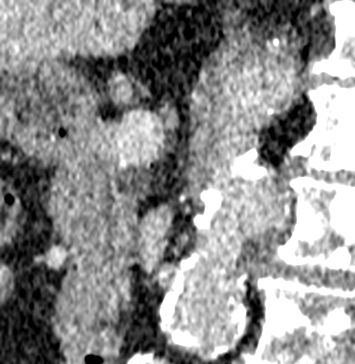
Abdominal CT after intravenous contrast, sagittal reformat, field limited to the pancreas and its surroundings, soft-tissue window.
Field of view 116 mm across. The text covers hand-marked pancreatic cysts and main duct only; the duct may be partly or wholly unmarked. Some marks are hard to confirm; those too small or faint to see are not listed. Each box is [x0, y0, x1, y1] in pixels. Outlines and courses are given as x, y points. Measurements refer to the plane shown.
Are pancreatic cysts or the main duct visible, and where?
Pancreatic cystic lesion, about 12 x 9 mm in this plane. Its attenuation is about 5 HU. The edge of the cyst runs through 140,164 145,164 150,169 152,180 145,186 143,192 130,194 122,192 117,183 118,177 129,167 138,166.